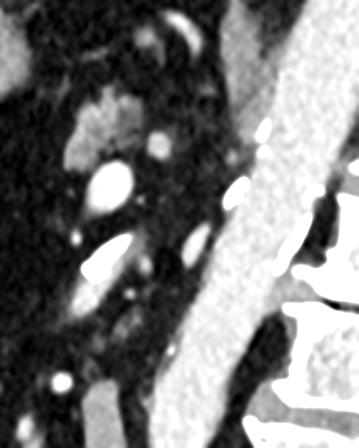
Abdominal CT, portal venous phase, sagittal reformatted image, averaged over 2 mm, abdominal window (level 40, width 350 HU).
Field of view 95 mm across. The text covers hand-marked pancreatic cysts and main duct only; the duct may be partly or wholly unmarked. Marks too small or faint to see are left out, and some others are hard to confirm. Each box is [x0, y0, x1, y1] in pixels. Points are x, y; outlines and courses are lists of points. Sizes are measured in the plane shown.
Findings: A cystic lesion is seen in the pancreas; it measures about 4 mm here. Cyst: (125, 111).
IMPRESSION: Cystic lesion in the pancreas.